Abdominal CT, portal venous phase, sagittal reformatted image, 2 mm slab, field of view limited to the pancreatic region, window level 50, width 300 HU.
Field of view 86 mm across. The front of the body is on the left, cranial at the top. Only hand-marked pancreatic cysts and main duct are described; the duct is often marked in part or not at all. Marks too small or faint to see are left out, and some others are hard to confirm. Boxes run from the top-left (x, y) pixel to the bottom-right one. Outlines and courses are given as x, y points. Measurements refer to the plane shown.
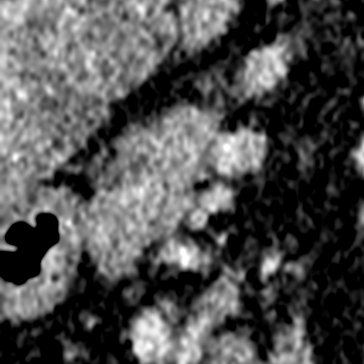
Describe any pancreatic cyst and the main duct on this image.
There is a pancreatic cyst, measuring about 7 by 6 mm on this plane. Cyst: (100, 152) to (127, 180).